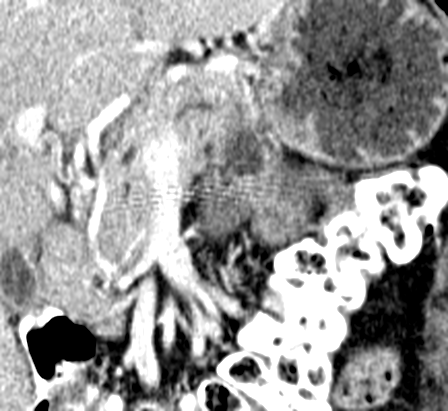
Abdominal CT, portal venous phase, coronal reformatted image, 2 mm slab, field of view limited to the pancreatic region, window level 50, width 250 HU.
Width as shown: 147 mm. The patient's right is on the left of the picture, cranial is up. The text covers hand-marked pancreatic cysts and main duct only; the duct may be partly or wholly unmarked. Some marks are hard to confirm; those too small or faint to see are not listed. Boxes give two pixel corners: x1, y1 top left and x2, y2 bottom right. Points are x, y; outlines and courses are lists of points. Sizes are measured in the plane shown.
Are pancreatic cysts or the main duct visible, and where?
No pancreatic cyst is seen on this plane. The main pancreatic duct meets this plane in two places, about 4 mm in caliber. Position of the first duct segment: (129, 155). Course of the second duct segment: 180,114 205,106.